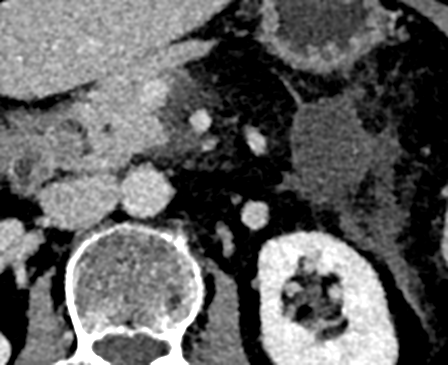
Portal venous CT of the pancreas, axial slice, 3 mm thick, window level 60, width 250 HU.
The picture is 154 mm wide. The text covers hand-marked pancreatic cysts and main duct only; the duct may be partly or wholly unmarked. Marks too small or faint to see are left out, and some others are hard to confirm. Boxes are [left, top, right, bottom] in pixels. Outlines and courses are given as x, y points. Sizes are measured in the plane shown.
Findings: No pancreatic cyst is seen on this slice. The main pancreatic duct is cut across, about 3 mm wide. Main duct: (107, 128).
Impression: Main pancreatic duct up to about 3 mm in this view.